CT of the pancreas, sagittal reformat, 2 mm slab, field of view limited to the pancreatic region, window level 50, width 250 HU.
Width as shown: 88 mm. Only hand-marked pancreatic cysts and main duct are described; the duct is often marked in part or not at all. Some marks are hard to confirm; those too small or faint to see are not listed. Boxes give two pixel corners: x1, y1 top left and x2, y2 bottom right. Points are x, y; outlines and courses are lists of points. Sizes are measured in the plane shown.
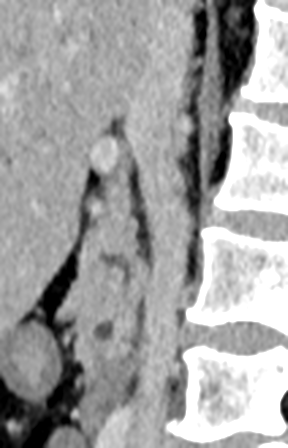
- Cysts: This plane shows a cystic lesion in the pancreas, about 7 by 6 mm.
- Main duct: The main pancreatic duct runs in this plane for about 13 mm, about 3 mm in diameter.
- Position: Cyst at x1=95 y1=321 x2=112 y2=340. Course of the main duct: 103,256 125,280.
- Impression: Cystic lesion in the pancreas. Main duct up to about 3 mm wide where seen.